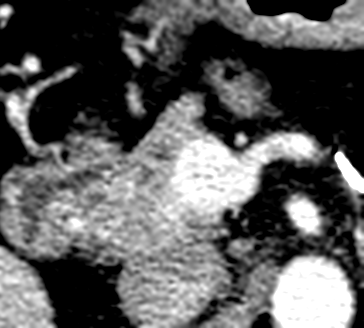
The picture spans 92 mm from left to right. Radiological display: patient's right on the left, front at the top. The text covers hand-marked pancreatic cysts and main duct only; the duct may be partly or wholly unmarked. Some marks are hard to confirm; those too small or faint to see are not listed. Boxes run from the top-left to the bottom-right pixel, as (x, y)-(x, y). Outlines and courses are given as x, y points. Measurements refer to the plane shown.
Abdominal CT after intravenous contrast, transverse slice, averaged over 3 mm, field limited to the pancreas and its surroundings, window level 60, width 250 HU.
On this image: There is a pancreatic cyst, measuring about 4 mm on this slice. Position of the cyst: (159, 153).
Summary: Cyst in the pancreas.